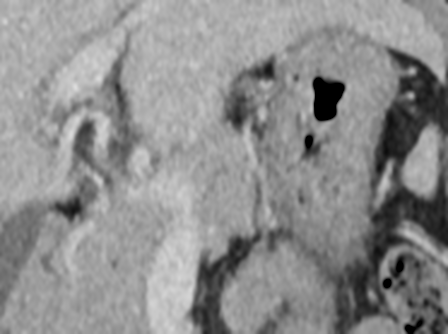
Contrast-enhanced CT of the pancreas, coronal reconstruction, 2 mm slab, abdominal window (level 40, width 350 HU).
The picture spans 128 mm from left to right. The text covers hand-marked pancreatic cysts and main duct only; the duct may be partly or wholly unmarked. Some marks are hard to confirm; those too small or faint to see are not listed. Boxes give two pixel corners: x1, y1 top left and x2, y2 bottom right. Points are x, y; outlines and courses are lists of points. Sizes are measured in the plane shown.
On this image: No pancreatic cyst is seen on this plane. The main duct is cut in two separate segments on this plane, about 3 mm wide. Position of the first duct segment: (114, 263). Second duct segment at (220, 172).
Summary: Main duct up to about 3 mm wide where seen.